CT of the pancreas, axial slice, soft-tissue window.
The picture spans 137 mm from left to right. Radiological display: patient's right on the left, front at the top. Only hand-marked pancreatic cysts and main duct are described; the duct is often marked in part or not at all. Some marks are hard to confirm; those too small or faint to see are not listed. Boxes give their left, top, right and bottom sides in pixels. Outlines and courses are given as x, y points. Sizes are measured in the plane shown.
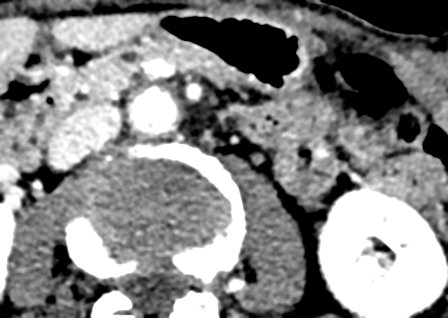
This slice shows a cyst in the pancreas, about 4 mm. It lies about 4 mm from the main duct. The main duct crosses this plane, about 2 mm wide. Cyst at (138, 76). Position of the main duct: (127, 56).